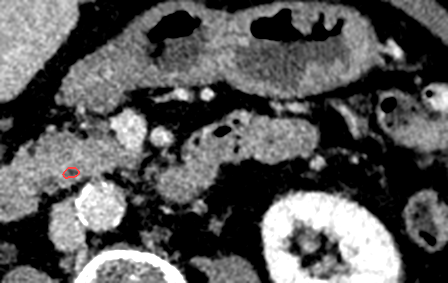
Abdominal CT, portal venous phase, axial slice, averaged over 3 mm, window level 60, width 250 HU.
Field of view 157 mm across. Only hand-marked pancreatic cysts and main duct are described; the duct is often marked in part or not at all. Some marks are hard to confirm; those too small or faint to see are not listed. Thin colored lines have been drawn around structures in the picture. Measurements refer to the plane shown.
FINDINGS: The red outline marks the main pancreatic duct. No pancreatic cyst is seen on this slice. The main pancreatic duct is cut across, about 2 mm in diameter.
Conclusion: Main duct up to about 2 mm wide where seen.